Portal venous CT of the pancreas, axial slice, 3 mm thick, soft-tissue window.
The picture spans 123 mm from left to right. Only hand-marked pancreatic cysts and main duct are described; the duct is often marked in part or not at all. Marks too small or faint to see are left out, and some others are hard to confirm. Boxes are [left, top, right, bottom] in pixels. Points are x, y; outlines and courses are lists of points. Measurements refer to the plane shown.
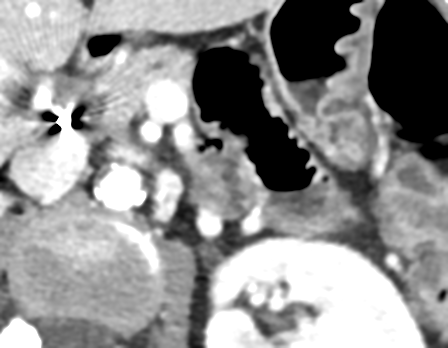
FINDINGS: No pancreatic cyst is seen on this slice. The main pancreatic duct is cut across, about 3 mm wide. Main duct at (158, 65).
Conclusion: Main duct up to about 3 mm wide where seen.